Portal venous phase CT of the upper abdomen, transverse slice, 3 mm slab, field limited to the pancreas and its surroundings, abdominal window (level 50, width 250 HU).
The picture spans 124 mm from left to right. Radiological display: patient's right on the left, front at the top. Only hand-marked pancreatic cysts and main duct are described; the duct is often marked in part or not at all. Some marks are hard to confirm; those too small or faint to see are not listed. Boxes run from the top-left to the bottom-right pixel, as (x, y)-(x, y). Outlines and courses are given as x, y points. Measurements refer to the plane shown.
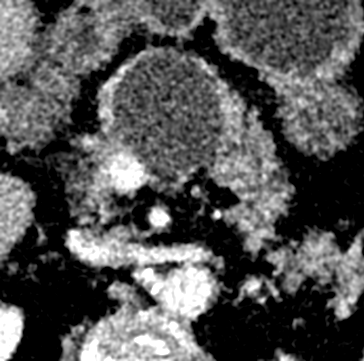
On this image: This slice shows a cystic lesion in the pancreas, about 43 x 38 mm. It measures about 5 HU. The edge of the cyst runs through (167, 53) (179, 54) (204, 71) (215, 82) (217, 85) (216, 93) (219, 109) (224, 120) (223, 129) (217, 138) (217, 145) (212, 157) (200, 165) (190, 167) (171, 177) (150, 168) (128, 147) (123, 145) (113, 133) (113, 97) (125, 73) (145, 57) (159, 56).
IMPRESSION: Pancreatic cystic lesion.